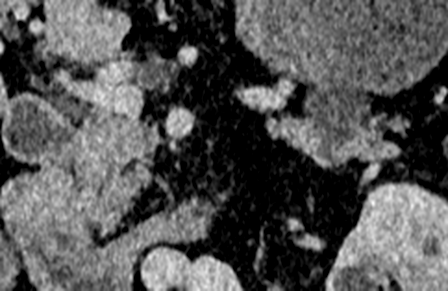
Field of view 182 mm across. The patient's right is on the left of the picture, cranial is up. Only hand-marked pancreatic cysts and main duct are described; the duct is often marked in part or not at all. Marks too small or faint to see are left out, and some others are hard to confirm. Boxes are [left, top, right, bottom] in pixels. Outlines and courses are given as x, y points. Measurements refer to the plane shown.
Abdominal CT, portal venous phase, coronal reconstruction, field of view limited to the pancreatic region, soft-tissue window.
On this image: Two pancreatic cystic lesions are seen on this plane. From left to right on the picture: The first is about 19 x 13 mm. The second measures about 33 by 27 mm. The attenuation of the first is about 15 HU. The attenuation of the second is about 10 HU. First cyst: [133, 51, 166, 97]. Second cyst: [304, 86, 369, 164].
IMPRESSION: Two cystic lesions of the pancreas on this image.